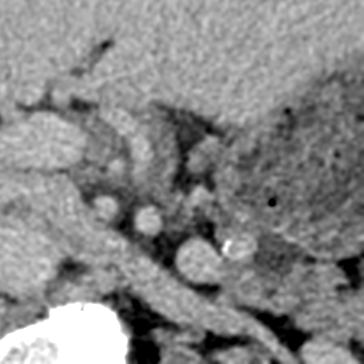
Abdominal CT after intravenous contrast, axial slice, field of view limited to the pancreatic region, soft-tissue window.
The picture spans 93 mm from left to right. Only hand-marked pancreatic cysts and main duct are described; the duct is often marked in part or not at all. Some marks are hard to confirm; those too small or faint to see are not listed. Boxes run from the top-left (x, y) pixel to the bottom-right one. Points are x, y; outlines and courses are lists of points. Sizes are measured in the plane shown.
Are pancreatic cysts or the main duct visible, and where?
Two pancreatic cystic lesions are seen on this slice. They are listed from left to right on the picture. The first is about 8 by 7 mm. The second is about 11 x 10 mm. The second measures about 5 HU. Outline of the first cyst: 184,115 199,121 203,126 201,136 191,146 183,146 176,139 176,126 180,117. Outline of the second cyst: 265,237 272,237 294,246 295,256 287,272 269,271 256,264 254,258 258,245 261,239.